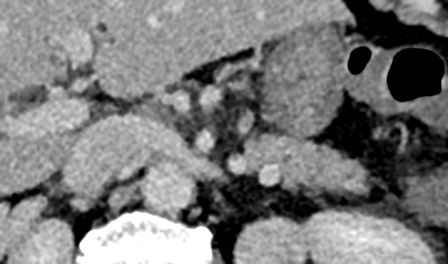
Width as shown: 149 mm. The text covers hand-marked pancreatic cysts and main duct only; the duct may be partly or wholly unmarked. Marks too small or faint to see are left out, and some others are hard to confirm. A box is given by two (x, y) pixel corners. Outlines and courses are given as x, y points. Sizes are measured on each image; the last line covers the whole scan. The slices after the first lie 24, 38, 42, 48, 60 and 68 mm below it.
Contrast-enhanced CT of the pancreas, 7 axial slices from top to bottom, soft-tissue window.
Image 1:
There is a pancreatic cystic lesion, measuring about 3 mm on this slice. Cyst at (286, 158).
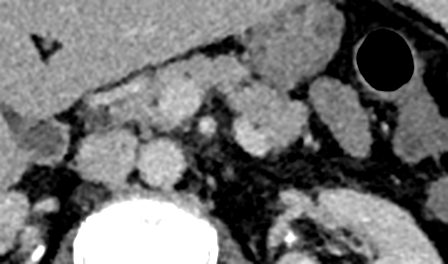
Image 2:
There is a pancreatic cystic lesion, measuring about 5 mm on this slice. The main duct crosses this plane, about 2 mm wide. Cyst: (243, 83). Position of the main duct: (186, 74).
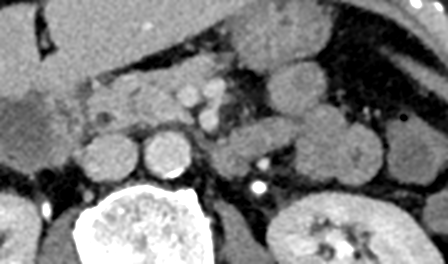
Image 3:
This slice does not pass through a cyst. The main pancreatic duct meets this plane in two places, about 3 mm in caliber. First duct segment: (136, 91). Second duct segment: (154, 82).
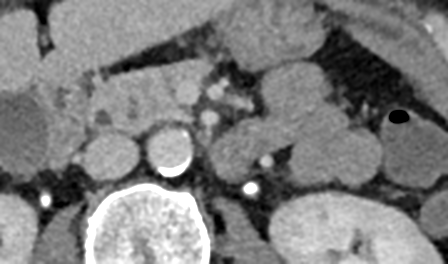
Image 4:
No pancreatic cyst is seen on this slice. The main duct crosses this plane, about 3 mm in diameter. Position of the main duct: (132, 114).
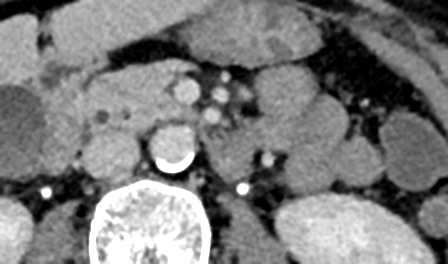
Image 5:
No pancreatic cyst is seen on this slice. The main pancreatic duct is cut across, about 2 mm wide. Main duct at (126, 115).
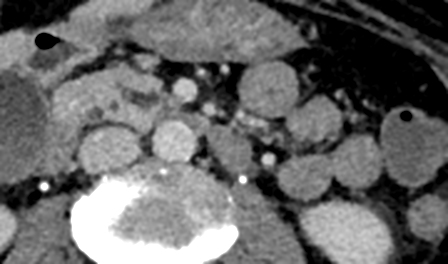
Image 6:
A cystic lesion is seen in the pancreas; it measures about 13 by 6 mm here. The main duct crosses this plane, about 3 mm in diameter. Cyst at (122, 88)-(158, 108). Main duct: (113, 106).
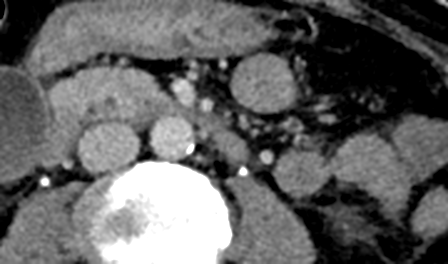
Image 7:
The main duct crosses this plane, about 3 mm in caliber. Position of the main duct: (109, 100).
Summary: Three cystic lesions of the pancreas, the largest 17 mm. Main pancreatic duct up to about 3 mm.